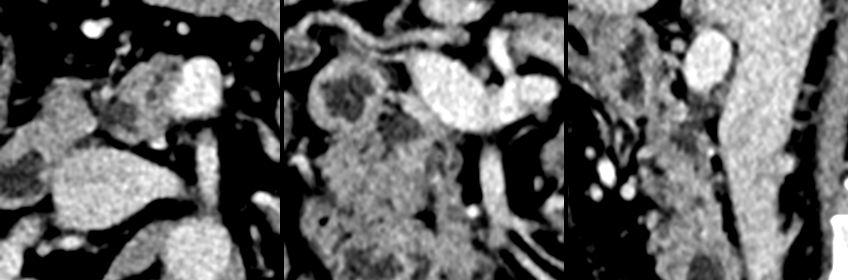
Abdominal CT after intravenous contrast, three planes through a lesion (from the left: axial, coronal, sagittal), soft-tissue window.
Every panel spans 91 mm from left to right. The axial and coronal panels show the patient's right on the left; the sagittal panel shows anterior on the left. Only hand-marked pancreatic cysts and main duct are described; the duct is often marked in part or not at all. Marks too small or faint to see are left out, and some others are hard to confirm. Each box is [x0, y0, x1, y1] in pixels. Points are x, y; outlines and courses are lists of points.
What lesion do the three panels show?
Pancreatic cystic lesion, seen in three planes. Dimensions on these planes: 15 (transverse) x 11 (AP) x 13 (craniocaudal) mm. Volume: about 1.2 mL. It extends beyond these planes, to about 20 mm at its longest. It measures about 20 HU. The main pancreatic duct is visible on the axial and coronal panels, about 3 mm wide. At its closest the lesion is about 3 mm from the main duct. Position of the cyst on the axial panel: [98, 100, 140, 132]. Cyst on the coronal panel: [381, 110, 426, 150]. Cyst on the sagittal panel: [669, 118, 701, 158].